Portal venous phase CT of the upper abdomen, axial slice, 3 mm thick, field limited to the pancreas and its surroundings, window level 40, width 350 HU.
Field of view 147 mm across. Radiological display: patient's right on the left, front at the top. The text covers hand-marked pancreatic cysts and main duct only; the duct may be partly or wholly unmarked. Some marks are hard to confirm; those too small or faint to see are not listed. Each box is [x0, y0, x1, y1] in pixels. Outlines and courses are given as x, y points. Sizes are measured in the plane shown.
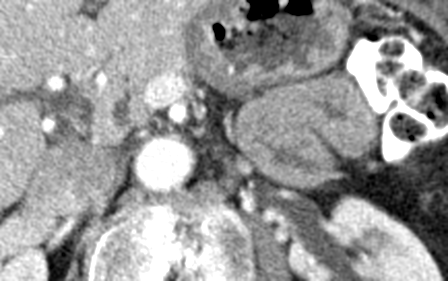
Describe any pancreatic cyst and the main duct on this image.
The main pancreatic duct is cut across, about 4 mm in diameter. Position of the main duct: (120, 111).